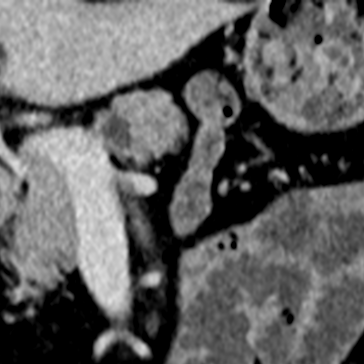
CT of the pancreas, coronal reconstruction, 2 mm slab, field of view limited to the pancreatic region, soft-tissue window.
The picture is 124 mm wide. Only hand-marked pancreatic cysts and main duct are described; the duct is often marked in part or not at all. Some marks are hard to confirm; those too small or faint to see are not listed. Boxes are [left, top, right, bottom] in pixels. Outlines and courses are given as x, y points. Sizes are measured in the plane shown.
FINDINGS: There is a pancreatic cystic lesion, measuring about 1.3 x 1.0 cm on this plane. Its attenuation is about 5 HU. The edge of the cyst runs through 115,112 123,116 130,124 129,132 134,139 127,147 118,147 114,145 113,142 106,137 101,130 101,127 106,122 107,118.
Conclusion: Cystic lesion in the pancreas.